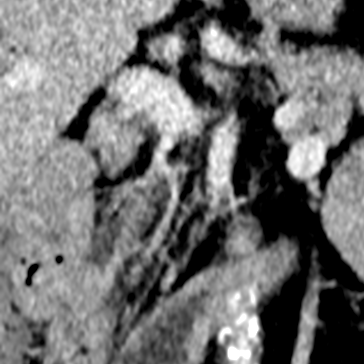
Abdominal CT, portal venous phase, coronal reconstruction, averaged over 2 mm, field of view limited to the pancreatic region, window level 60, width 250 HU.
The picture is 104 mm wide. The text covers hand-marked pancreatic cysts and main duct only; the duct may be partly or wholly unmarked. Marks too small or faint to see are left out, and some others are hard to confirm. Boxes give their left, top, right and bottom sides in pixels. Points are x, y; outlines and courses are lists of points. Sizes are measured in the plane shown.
FINDINGS: There is a pancreatic cystic lesion, measuring about 6 mm on this plane. The main duct crosses this plane, about 4 mm wide. Position of the cyst: left=149, top=184, right=168, bottom=203. Main duct: (320, 95).
Summary: Pancreatic cystic lesion. Main pancreatic duct up to about 4 mm in this view.